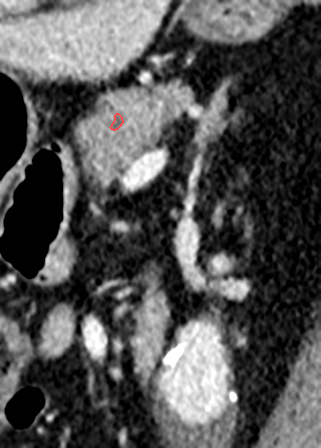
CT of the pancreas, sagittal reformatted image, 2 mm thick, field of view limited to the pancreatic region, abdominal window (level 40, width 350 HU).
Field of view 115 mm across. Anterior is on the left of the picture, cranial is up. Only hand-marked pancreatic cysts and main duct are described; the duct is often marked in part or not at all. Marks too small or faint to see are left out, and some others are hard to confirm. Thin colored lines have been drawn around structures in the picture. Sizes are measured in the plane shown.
{"outlines": "The red outline marks the main pancreatic duct.", "cysts": "No pancreatic cyst is seen on this plane.", "main duct": "The main duct crosses this plane, about 2 mm in caliber.", "impression": "Main pancreatic duct up to about 2 mm in this view."}